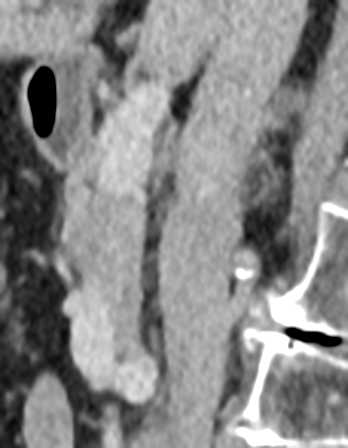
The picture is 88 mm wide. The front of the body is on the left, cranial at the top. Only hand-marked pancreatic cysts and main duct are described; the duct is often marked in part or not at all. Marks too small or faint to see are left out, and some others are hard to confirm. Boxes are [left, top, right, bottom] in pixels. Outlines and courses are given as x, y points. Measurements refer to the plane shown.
Contrast-enhanced CT of the pancreas, sagittal reformatted image, 2 mm slab, soft-tissue window.
This plane does not pass through a cyst. The main pancreatic duct is cut across, about 3 mm in caliber. Position of the main duct: (87, 183).